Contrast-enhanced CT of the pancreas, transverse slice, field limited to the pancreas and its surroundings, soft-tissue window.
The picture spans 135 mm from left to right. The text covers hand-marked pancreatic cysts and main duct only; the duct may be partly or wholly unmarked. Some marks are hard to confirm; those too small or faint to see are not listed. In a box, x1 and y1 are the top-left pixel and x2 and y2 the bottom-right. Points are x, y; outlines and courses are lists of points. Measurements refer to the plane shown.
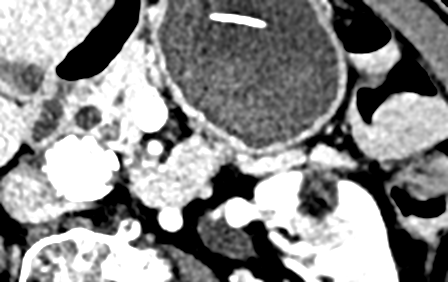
FINDINGS: This slice shows a cystic lesion in the pancreas, about 5 mm. It lies about 7 mm from the main duct. The main duct crosses this plane, about 3 mm in diameter. Position of the cyst: x1=100 y1=126 x2=114 y2=140. Main duct: (119, 99).
IMPRESSION: 5 mm cystic lesion in the pancreas. Main pancreatic duct up to about 3 mm in this view.